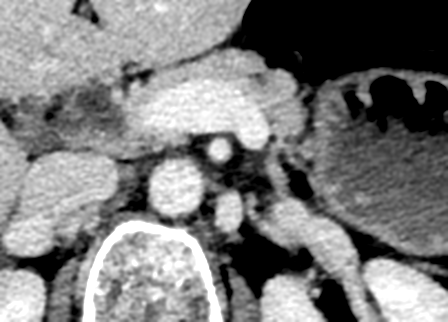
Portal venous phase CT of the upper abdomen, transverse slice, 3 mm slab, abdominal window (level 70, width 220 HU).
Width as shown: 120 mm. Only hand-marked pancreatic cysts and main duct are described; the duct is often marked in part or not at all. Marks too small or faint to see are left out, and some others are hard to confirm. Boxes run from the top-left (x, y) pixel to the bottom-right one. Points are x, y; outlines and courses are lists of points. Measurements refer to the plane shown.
On this image: No pancreatic cyst is seen on this slice. The main duct crosses this plane, about 3 mm in diameter. Position of the main duct: (258, 77).
IMPRESSION: Main pancreatic duct up to about 3 mm in this view.